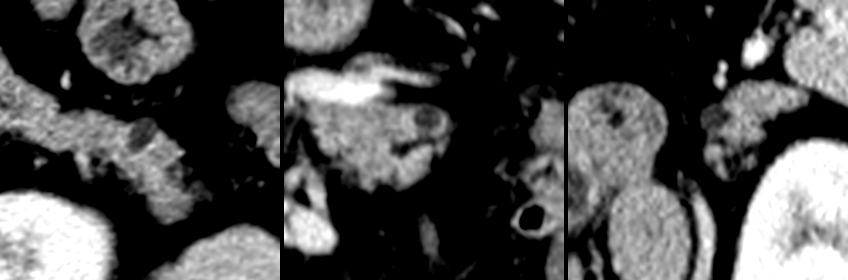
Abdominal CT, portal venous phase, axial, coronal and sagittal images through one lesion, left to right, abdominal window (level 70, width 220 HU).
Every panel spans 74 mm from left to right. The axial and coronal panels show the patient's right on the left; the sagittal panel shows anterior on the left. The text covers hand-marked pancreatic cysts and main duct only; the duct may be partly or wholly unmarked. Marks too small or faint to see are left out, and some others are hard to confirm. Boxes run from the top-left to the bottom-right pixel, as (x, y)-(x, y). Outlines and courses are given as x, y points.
Pancreatic cyst, seen in three planes. Dimensions on these planes: 8 (transverse) x 9 (AP) x 9 (craniocaudal) mm. Its attenuation is about 5 HU. Position of the cyst on the axial panel: (129, 117)-(157, 150). Position of the cyst on the coronal panel: (414, 102)-(440, 134). Position of the cyst on the sagittal panel: (701, 102)-(730, 134).